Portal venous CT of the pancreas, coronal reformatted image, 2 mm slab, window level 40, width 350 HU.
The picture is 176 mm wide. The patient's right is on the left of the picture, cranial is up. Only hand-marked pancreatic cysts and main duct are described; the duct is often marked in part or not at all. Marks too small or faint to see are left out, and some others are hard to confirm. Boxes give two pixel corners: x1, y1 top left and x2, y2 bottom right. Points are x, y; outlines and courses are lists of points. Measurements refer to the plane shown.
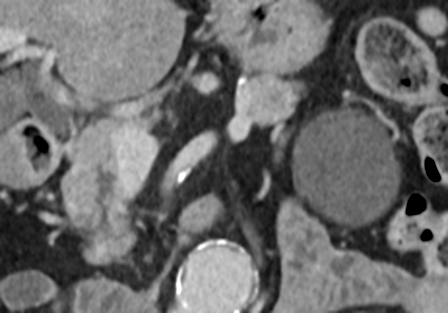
There is a pancreatic cystic lesion, measuring about 15 by 8 mm on this plane. It measures about 15 HU, against about 80 HU in the tissue around it. The main pancreatic duct is cut across, about 2 mm in diameter. The edge of the cyst runs through 97,165 100,165 105,171 109,171 114,176 113,192 110,195 106,196 100,203 98,203 96,200 98,186 95,179 96,172 94,168. Main duct: (274, 97).